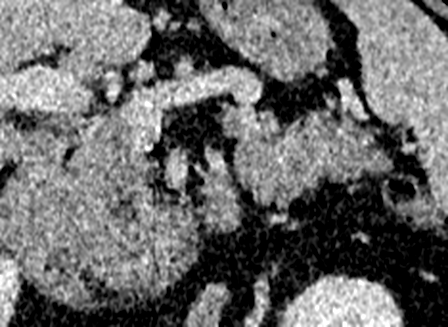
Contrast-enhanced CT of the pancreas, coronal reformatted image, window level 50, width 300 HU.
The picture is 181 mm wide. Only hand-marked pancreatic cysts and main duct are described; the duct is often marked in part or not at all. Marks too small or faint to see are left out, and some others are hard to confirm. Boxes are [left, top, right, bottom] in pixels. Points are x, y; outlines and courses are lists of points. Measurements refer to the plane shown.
Findings: Two pancreatic cystic lesions are seen on this plane. From left to right on the picture: The first is about 5 mm. The second measures about 13 x 11 mm. The second measures about 0 HU, against about 70 HU in the tissue around it. Position of the first cyst: (114, 137). Second cyst: [107, 194, 137, 222].
Summary: Two pancreatic cysts in this view.